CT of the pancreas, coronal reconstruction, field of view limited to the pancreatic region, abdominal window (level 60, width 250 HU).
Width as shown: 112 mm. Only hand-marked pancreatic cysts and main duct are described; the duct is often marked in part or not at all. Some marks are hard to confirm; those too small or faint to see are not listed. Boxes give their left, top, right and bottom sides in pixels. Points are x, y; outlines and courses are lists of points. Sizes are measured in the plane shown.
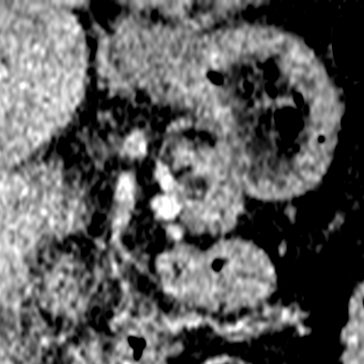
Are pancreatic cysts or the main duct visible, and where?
Pancreatic cyst, about 10 by 8 mm in this plane. Its attenuation is about 5 HU. The main pancreatic duct is cut across, about 2 mm in diameter. The edge of the cyst runs through (187, 171) (205, 177) (207, 192) (204, 198) (196, 200) (188, 197) (180, 183) (181, 177). Position of the main duct: (216, 193).